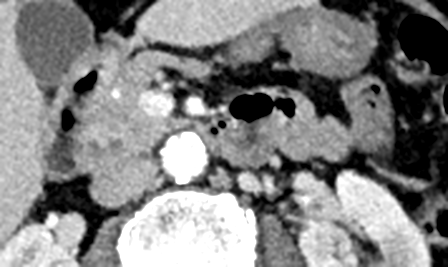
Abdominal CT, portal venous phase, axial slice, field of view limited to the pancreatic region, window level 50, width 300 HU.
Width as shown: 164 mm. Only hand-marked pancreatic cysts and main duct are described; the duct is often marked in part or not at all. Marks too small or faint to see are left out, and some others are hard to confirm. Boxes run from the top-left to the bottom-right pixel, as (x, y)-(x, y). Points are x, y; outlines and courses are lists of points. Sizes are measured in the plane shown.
The main duct crosses this plane, about 3 mm in diameter. Position of the main duct: (115, 144).